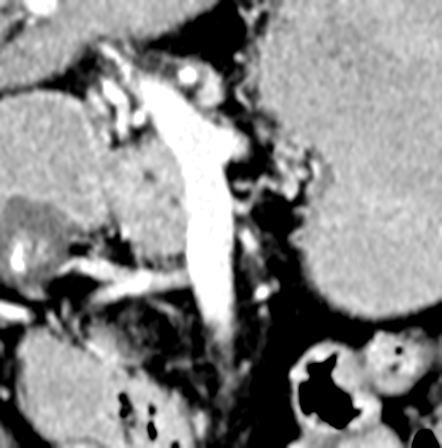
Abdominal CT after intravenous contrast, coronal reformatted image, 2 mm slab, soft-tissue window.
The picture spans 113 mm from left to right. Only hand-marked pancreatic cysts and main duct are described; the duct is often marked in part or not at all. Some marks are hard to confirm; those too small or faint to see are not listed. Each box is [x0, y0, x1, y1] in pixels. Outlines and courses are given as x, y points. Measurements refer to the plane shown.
- Cysts: This plane does not pass through a cyst.
- Main duct: The main pancreatic duct is cut across, about 3 mm wide.
- Position: Position of the main duct: (147, 175).
- Impression: Main pancreatic duct up to about 3 mm in this view.